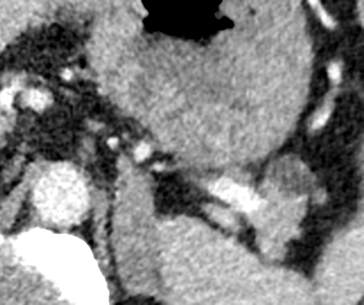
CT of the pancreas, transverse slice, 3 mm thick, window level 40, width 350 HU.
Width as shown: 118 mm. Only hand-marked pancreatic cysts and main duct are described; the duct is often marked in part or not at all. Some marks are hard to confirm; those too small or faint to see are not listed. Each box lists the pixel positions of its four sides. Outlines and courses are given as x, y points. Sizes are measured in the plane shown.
On this image: There is a pancreatic cyst, measuring about 1.6 x 1.3 cm on this slice. Its attenuation is about 15 HU. The edge of the cyst runs through (290, 156) (295, 158) (306, 171) (312, 174) (315, 181) (311, 189) (308, 191) (284, 196) (268, 177) (266, 172) (272, 161).
Summary: 16 mm cyst in the pancreas.